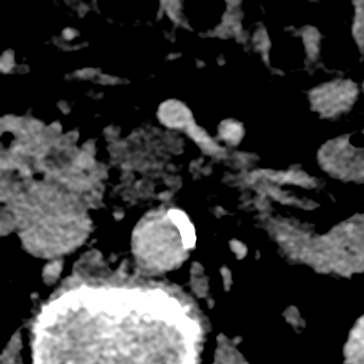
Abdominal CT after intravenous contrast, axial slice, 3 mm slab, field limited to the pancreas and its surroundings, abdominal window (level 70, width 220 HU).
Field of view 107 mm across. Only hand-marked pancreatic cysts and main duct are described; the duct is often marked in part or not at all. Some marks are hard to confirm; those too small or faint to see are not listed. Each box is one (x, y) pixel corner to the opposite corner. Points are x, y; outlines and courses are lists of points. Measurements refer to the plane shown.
FINDINGS: A cystic lesion is seen in the pancreas; it measures about 24 x 23 mm here. Its attenuation is about 0 HU. The edge of the cyst runs through 153,127 174,137 182,145 182,149 176,157 176,170 180,178 180,185 175,194 170,197 149,197 140,200 128,199 120,191 120,172 112,154 112,143 118,137 130,136 139,130.
Impression: Pancreatic cystic lesion.